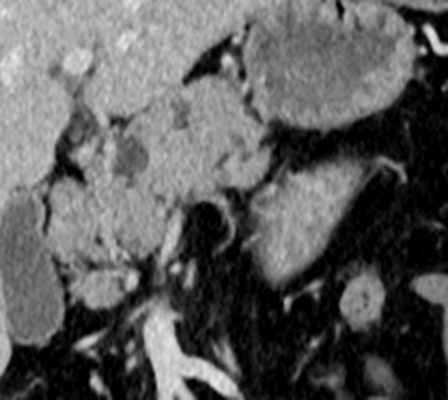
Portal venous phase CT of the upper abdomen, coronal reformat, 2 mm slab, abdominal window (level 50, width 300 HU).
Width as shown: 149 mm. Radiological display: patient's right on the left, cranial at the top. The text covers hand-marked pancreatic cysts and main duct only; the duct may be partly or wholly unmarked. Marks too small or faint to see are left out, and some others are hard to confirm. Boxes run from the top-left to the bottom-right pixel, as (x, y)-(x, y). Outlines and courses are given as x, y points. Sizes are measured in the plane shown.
{"cysts": "Pancreatic cyst, about 1.5 x 1.2 cm in this plane.", "measurements": "Its attenuation is about 10 HU.", "main duct": "The main duct crosses this plane, about 2 mm in diameter.", "position": "The edge of the cyst runs through (130, 135) (145, 148) (147, 153) (147, 164) (145, 169) (137, 172) (132, 177) (127, 178) (122, 175) (115, 174) (112, 170) (112, 165) (117, 150) (116, 142). Position of the main duct: (130, 185).", "impression": "Cyst in the pancreas. Main duct up to about 2 mm wide where seen."}